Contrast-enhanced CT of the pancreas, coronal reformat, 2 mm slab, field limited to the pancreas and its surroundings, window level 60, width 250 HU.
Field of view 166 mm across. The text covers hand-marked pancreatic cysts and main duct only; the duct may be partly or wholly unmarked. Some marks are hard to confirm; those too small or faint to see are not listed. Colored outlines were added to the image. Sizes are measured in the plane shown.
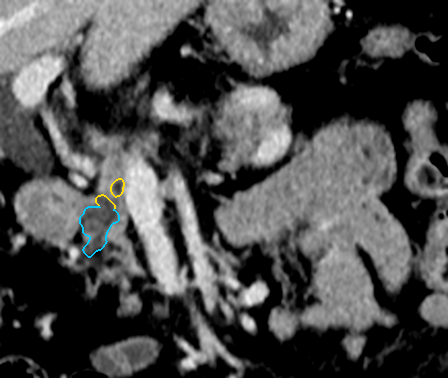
FINDINGS: The structure outlined in blue is a cystic lesion of the pancreas. The yellow outline marks the main pancreatic duct. There is a pancreatic cystic lesion, measuring about 19 by 11 mm on this plane. It measures about 20 HU. It lies less than 1 mm from the main pancreatic duct on this image. The main duct is cut in two separate segments on this plane, 5 to 7 mm in diameter.
IMPRESSION: Cystic lesion in the pancreas. Main pancreatic duct up to about 7 mm in this view.